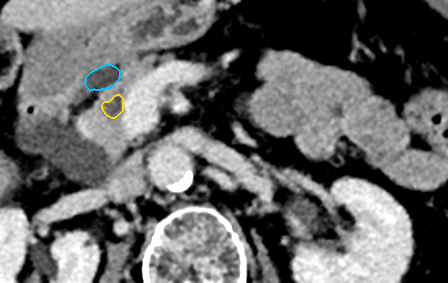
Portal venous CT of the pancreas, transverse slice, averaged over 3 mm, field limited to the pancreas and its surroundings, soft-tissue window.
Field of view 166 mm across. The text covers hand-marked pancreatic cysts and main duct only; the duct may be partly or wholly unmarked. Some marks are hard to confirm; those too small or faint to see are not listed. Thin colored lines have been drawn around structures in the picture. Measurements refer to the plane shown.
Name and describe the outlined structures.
The structure outlined in blue is a cystic lesion of the pancreas. The structure outlined in yellow is the main pancreatic duct. There is a pancreatic cystic lesion, measuring about 13 by 8 mm on this slice. It measures about 10 HU, against about 60 HU in the tissue around it. The main pancreatic duct is cut across, about 7 mm in caliber.